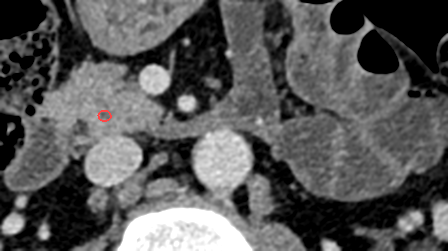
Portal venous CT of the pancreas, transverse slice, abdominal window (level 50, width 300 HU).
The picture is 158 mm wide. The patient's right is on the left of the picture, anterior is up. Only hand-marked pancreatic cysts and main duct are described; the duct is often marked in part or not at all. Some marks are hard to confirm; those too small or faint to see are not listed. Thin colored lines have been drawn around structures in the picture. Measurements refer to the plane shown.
Findings: The red outline marks the main pancreatic duct. This slice does not pass through a cyst. The main duct crosses this plane, about 3 mm in diameter.
Impression: Main duct up to about 3 mm wide where seen.